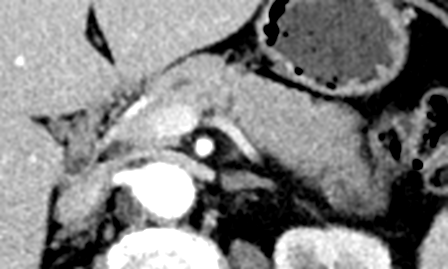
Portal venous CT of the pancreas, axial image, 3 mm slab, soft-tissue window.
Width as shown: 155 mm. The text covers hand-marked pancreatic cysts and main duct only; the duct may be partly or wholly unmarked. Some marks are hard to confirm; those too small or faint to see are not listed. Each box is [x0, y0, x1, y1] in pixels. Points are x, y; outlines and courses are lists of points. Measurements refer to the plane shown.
FINDINGS: The main duct crosses this plane, about 3 mm in diameter. Main duct at (178, 84).
Impression: Main pancreatic duct up to about 3 mm in this view.